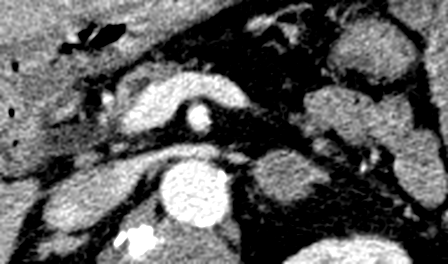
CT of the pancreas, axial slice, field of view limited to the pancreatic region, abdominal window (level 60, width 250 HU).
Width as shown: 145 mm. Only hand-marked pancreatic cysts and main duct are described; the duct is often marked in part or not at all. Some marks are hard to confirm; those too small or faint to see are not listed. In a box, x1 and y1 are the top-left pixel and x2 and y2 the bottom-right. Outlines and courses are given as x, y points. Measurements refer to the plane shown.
This slice does not pass through a cyst. The main duct crosses this plane, about 5 mm in caliber. Position of the main duct: (137, 85).